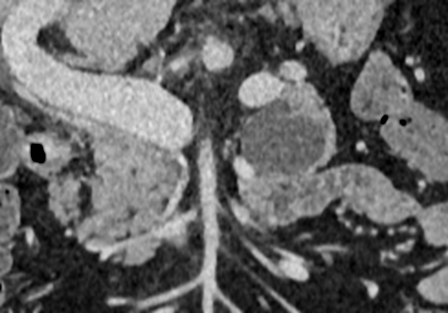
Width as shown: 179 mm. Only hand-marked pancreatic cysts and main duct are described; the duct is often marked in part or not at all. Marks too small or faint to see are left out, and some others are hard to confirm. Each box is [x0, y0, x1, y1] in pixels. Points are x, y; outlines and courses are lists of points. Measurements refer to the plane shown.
Contrast-enhanced CT of the pancreas, coronal reformat, field of view limited to the pancreatic region, soft-tissue window.
This plane shows two cysts in the pancreas. They are listed from left to right on the picture. The first is about 4 mm. The second is about 35 by 31 mm. The first lies about 8 mm from the main duct. The attenuation of the second is about 5 HU. The main pancreatic duct is cut across, about 3 mm wide. Position of the first cyst: (133, 171). The edge of the second cyst runs through 277,98 287,101 289,105 295,109 295,114 312,118 320,125 325,126 325,144 323,153 313,164 295,175 287,176 258,169 247,162 243,157 243,143 240,138 240,134 243,130 248,117 251,115 260,114 263,109 263,106. Main duct at (124, 146).